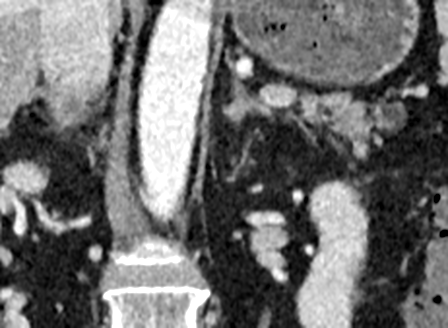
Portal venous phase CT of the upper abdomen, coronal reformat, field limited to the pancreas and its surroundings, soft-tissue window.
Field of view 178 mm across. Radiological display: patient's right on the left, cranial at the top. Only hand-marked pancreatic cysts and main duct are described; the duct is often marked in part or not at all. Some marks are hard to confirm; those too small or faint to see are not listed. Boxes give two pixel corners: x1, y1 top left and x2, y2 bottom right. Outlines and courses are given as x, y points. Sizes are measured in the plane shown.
There is a pancreatic cystic lesion, measuring about 9 x 7 mm on this plane. Its attenuation is about -15 HU. The edge of the cyst runs through 385,105 394,105 397,107 400,112 400,116 397,122 388,120 384,117 382,108.